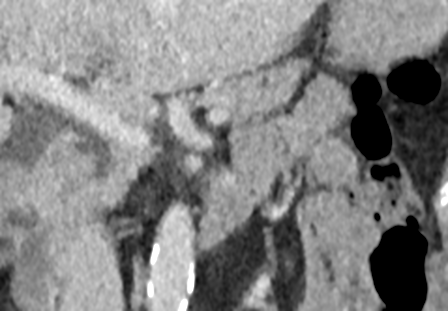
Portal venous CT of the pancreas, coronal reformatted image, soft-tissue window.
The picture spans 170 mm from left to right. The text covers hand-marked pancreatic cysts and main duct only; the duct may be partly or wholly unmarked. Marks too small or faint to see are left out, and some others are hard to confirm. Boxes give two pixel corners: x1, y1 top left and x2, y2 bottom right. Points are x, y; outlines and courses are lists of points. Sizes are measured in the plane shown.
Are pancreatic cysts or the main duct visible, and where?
No pancreatic cyst is seen on this plane. The main pancreatic duct is cut across, about 3 mm in caliber. Main duct: (263, 82).